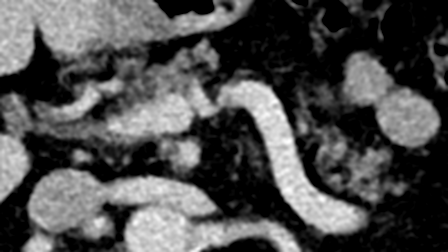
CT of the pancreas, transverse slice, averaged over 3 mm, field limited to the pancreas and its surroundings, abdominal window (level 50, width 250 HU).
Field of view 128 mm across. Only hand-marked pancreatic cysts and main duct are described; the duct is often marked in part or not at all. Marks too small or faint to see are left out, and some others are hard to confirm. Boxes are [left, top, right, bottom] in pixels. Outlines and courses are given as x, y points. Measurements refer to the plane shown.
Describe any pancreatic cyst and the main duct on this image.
Pancreatic cyst, about 10 x 8 mm in this plane. Cyst at [126, 74, 156, 103].